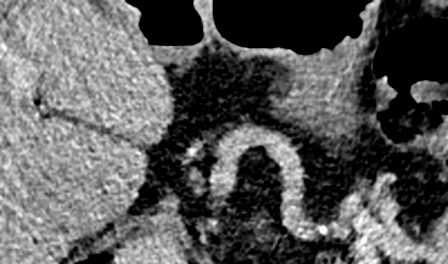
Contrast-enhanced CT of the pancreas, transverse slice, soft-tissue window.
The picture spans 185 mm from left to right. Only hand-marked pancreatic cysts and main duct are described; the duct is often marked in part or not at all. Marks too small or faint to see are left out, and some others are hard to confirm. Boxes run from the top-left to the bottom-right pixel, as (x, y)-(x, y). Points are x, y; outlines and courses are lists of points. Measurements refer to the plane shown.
- Cysts: A cyst is seen in the pancreas; it measures about 4 mm here.
- Position: Cyst: (363, 183).
- Impression: Pancreatic cyst.